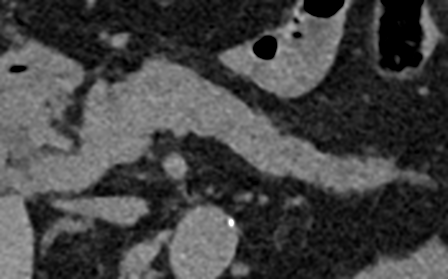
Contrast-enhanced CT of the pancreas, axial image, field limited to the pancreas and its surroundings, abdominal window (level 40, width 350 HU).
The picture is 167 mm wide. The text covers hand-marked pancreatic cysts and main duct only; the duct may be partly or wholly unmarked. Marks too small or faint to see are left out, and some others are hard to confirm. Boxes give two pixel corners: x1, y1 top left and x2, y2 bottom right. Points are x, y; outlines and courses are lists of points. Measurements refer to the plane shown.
Pancreatic cyst, about 7 by 5 mm in this plane. Cyst: x1=103 y1=95 x2=117 y2=112.